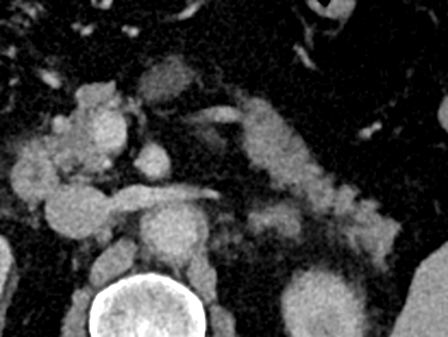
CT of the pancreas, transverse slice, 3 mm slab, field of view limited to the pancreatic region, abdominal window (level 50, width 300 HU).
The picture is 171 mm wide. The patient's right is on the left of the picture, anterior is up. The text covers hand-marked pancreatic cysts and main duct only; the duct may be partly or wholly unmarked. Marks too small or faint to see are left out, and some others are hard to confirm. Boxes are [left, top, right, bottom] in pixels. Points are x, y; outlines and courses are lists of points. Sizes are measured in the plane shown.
{"cysts": "A cystic lesion is seen in the pancreas; it measures about 19 x 13 mm here.", "position": "Cyst at [140, 63, 186, 99].", "impression": "Pancreatic cystic lesion."}